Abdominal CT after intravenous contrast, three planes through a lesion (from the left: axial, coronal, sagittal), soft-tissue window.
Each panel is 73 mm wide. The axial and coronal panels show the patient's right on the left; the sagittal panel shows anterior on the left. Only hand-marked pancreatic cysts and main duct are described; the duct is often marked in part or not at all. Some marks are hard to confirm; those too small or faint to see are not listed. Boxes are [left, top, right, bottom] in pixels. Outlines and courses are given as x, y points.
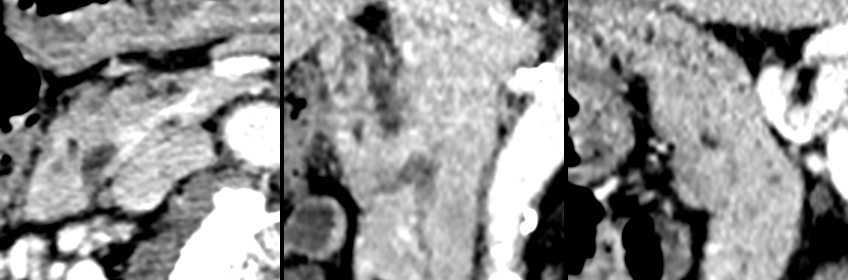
The three planes cross in a pancreatic cystic lesion. Here it spans about 3 mm from side to side, 5 mm from front to back and 6 mm from top to bottom. Cyst on the axial panel at (72, 144). Cyst on the coronal panel at [352, 120, 362, 141]. Cyst on the sagittal panel: [699, 127, 716, 150].